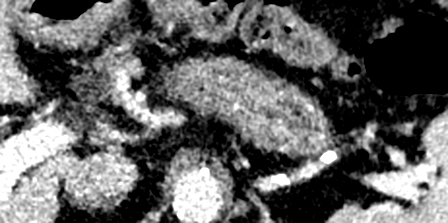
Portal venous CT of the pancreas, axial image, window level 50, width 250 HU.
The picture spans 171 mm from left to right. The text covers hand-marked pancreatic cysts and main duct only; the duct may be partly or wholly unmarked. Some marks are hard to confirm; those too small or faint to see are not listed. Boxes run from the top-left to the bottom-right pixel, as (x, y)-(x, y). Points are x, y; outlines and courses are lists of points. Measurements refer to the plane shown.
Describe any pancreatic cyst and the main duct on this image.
This slice shows a cyst in the pancreas, about 15 by 12 mm. Its attenuation is about 5 HU. Cyst: (70, 69)-(108, 100).